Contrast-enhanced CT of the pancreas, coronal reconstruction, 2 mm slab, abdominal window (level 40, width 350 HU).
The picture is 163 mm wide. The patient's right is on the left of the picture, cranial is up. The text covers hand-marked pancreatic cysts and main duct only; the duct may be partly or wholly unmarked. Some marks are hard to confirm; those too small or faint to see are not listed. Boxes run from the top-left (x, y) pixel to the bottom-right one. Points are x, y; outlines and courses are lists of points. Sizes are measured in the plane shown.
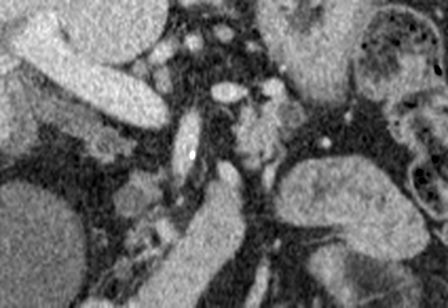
A cystic lesion is seen in the pancreas; it measures about 11 x 8 mm here. Cyst at (277, 101) to (302, 127).